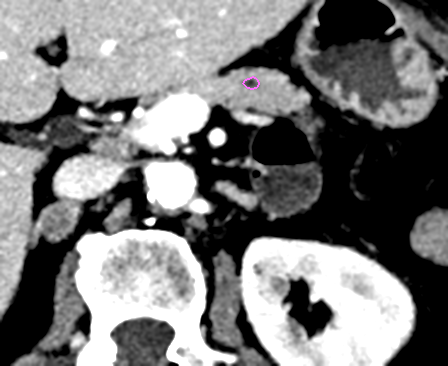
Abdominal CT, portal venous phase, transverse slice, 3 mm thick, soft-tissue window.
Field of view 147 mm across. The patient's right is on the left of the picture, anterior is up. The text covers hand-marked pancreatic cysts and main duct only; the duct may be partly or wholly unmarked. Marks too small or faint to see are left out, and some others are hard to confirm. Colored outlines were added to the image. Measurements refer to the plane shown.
- Outlines: The pink outline marks the main pancreatic duct.
- Cysts: No pancreatic cyst is seen on this slice.
- Main duct: The main duct crosses this plane, about 2 mm in caliber.
- Impression: Main pancreatic duct up to about 2 mm in this view.